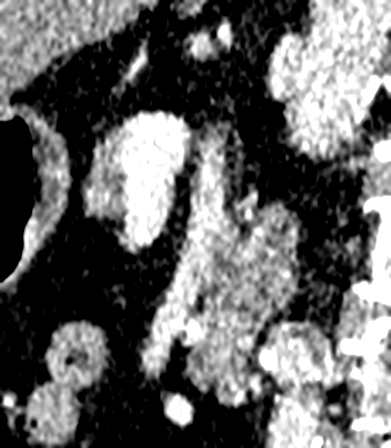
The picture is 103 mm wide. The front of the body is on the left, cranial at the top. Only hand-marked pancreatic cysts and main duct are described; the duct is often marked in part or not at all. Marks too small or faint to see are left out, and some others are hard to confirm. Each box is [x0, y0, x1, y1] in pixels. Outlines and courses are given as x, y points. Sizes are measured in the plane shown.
Abdominal CT, portal venous phase, sagittal reformatted image, soft-tissue window.
On this image: No pancreatic cyst is seen on this plane. The main duct crosses this plane, about 4 mm wide. Main duct at (115, 179).
Conclusion: Main duct up to about 4 mm wide where seen.